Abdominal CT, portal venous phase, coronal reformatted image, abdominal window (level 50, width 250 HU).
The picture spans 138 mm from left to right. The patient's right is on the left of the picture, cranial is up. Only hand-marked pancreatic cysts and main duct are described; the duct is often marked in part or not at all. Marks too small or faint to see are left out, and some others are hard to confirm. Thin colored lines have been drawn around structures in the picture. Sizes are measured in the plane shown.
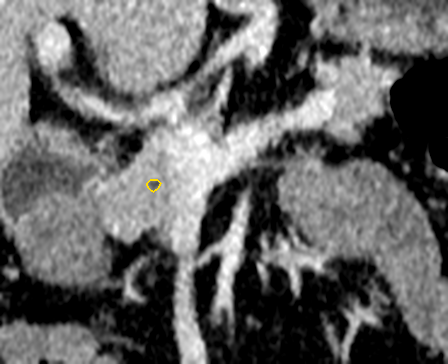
Findings: The structure outlined in yellow is the main pancreatic duct. This plane does not pass through a cyst. The main pancreatic duct is cut across, about 3 mm in caliber.
Summary: Main duct up to about 3 mm wide where seen.